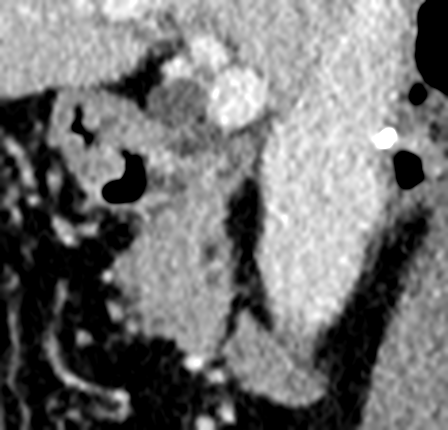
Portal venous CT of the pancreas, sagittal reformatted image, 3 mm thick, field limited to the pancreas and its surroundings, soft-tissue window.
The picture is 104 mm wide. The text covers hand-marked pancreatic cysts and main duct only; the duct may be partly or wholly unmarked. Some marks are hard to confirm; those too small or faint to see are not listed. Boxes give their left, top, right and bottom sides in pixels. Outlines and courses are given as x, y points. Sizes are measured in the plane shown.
No pancreatic cyst is seen on this plane. The main duct crosses this plane, about 3 mm in caliber. Position of the main duct: (212, 279).